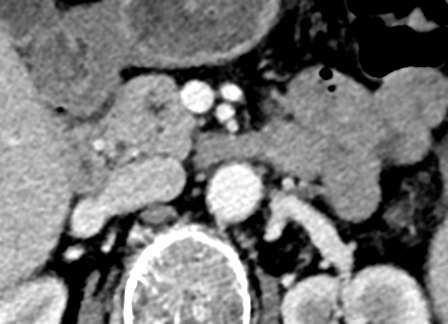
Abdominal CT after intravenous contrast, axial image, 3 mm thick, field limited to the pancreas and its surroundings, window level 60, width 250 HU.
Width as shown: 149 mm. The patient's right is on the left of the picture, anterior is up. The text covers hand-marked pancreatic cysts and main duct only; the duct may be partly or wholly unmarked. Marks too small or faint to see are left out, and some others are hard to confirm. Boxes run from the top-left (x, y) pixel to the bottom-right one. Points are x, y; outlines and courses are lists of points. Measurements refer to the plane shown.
There is a pancreatic cyst, measuring about 5 mm on this slice. The main duct crosses this plane, about 2 mm in caliber. Cyst: (154, 109). Position of the main duct: (159, 129).